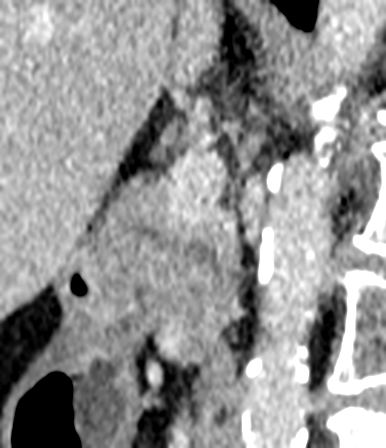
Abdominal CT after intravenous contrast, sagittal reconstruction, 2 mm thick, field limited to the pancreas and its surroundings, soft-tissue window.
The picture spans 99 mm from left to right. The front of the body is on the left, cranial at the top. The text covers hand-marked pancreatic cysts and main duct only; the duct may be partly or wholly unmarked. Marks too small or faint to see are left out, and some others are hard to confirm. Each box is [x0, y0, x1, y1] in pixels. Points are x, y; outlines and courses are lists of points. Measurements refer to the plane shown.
No pancreatic cyst is seen on this plane. The main pancreatic duct meets this plane in two places, about 4 mm in caliber. Position of the first duct segment: (152, 235). The second duct segment runs through 194,248 218,284.